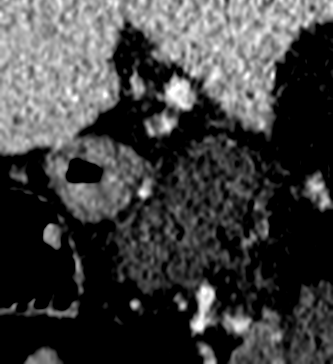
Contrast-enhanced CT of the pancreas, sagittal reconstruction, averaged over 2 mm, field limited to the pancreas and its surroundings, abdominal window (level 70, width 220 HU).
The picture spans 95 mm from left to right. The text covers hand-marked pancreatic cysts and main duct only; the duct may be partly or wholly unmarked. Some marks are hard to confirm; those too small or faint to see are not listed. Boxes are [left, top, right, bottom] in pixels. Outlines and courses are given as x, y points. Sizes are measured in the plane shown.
{"cysts": "Pancreatic cystic lesion, about 50 by 24 mm in this plane.", "measurements": "Its attenuation is about 0 HU.", "position": "Cyst: [113, 150, 258, 287].", "impression": "50 mm cystic lesion in the pancreas."}